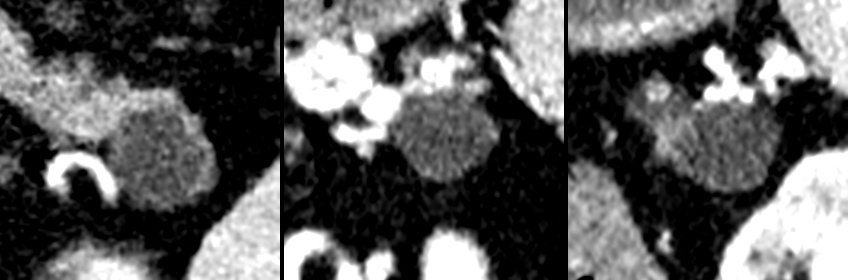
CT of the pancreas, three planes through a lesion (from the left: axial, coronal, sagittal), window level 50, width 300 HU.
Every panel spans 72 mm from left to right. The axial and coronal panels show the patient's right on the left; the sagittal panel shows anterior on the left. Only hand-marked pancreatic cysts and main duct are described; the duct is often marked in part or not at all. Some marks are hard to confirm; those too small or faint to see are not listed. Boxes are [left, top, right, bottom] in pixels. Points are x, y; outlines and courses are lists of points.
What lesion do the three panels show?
Pancreatic cystic lesion, seen in three planes. On these planes it measures about 25 mm transverse, 28 mm anteroposterior and 22 mm craniocaudal. It measures about 0 HU. The edge of the cyst on the axial panel runs through 145,108 155,108 162,112 177,114 182,120 186,132 206,152 206,160 194,188 183,199 173,204 159,205 150,200 132,196 127,190 124,181 116,172 120,157 118,131 121,121 129,112. Outline of the cyst on the coronal panel: 437,91 449,98 466,99 483,110 486,115 485,121 488,132 495,139 486,146 485,151 472,157 461,170 446,177 438,176 426,168 416,166 399,144 399,139 403,132 401,119 405,108 410,103. Outline of the cyst on the sagittal panel: 721,103 736,103 743,107 763,112 780,128 779,133 770,144 770,157 763,163 764,172 752,181 740,182 732,187 723,186 712,179 699,178 681,160 674,149 674,145 684,133 692,131 697,121 701,120 711,109.